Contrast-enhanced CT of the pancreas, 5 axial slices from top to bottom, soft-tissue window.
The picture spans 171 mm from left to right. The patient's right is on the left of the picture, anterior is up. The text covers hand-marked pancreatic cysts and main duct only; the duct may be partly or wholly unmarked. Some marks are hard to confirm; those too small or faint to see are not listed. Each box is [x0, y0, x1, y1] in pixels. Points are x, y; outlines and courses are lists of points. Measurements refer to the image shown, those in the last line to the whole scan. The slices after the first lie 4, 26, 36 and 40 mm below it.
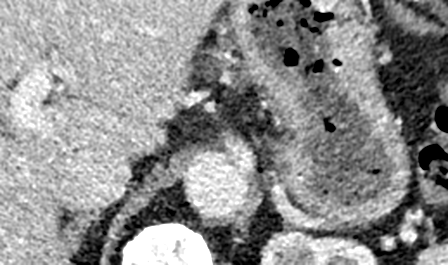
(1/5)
This slice shows a cystic lesion in the pancreas, about 1.3 x 1.0 cm. Cyst at [194, 54, 222, 81].
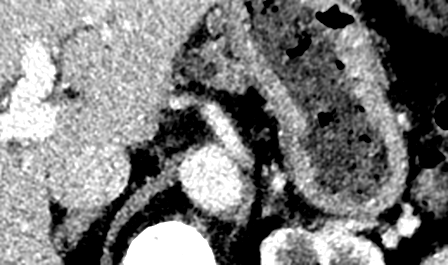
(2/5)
There is a pancreatic cystic lesion, measuring about 9 by 7 mm on this slice. Position of the cyst: [199, 58, 218, 78].
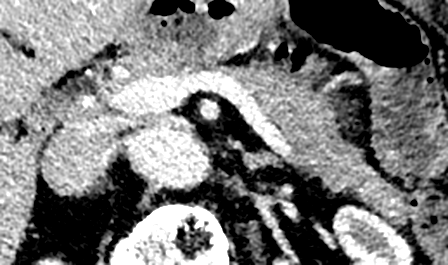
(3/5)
No pancreatic cyst is seen on this slice. The main duct is cut in two separate segments on this slice, about 3 mm in caliber. Position of the first duct segment: (292, 108). Course of the second duct segment: 305,130 312,137.
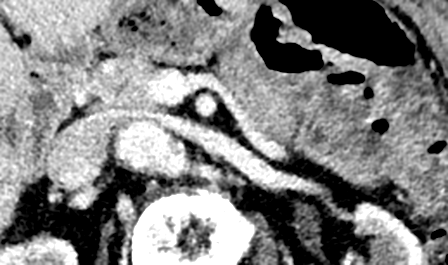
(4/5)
No pancreatic cyst is seen on this slice. The main pancreatic duct runs in this plane for about 10 mm, about 3 mm in diameter. Course of the main duct: 117,92 127,81.
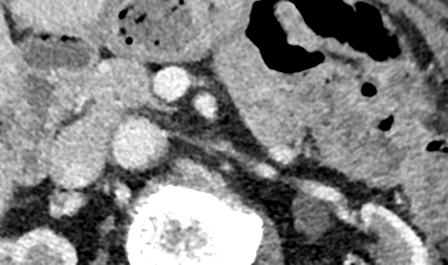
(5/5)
This slice does not pass through a cyst. The main duct crosses this plane, about 3 mm in diameter. Main duct: (117, 97).
Impression: One cystic lesion in the pancreas, 20 mm.